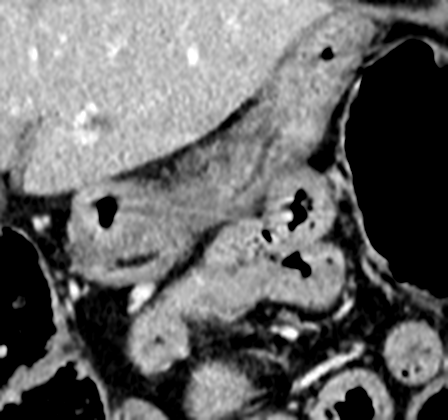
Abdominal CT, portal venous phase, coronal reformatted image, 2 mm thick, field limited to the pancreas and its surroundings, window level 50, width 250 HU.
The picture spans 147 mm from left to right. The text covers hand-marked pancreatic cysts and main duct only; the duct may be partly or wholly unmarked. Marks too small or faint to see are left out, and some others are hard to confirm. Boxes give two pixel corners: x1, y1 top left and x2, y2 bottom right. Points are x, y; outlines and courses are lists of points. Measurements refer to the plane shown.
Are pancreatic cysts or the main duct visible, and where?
This plane shows a cystic lesion in the pancreas, about 10 x 6 mm. Position of the cyst: x1=175 y1=151 x2=199 y2=173.